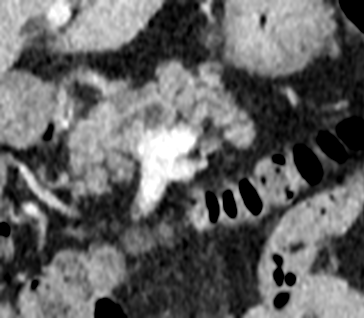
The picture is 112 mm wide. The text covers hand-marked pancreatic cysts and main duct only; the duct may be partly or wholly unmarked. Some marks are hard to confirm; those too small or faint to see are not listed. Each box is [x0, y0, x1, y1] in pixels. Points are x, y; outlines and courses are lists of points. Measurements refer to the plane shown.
Portal venous CT of the pancreas, coronal reformat, averaged over 2 mm, abdominal window (level 40, width 350 HU).
There is a pancreatic cystic lesion, measuring about 8 by 6 mm on this plane. The main duct is cut in two separate segments on this plane, about 3 mm in caliber. Cyst: [143, 104, 163, 128]. Course of the first duct segment: 115,132 135,114. Second duct segment at (193, 106).